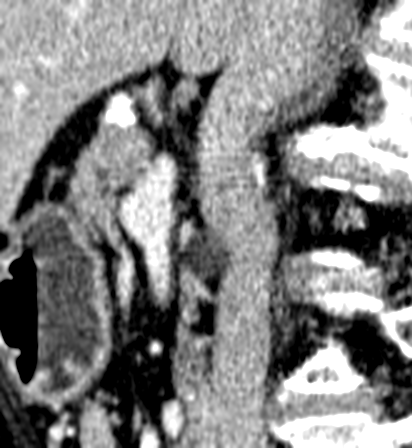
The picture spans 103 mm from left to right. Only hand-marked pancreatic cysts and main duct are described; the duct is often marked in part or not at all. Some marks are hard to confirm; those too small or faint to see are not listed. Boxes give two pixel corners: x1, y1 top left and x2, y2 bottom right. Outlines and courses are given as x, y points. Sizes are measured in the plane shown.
Portal venous CT of the pancreas, sagittal reformatted image, 2 mm thick, window level 60, width 250 HU.
Description: This plane shows a cyst in the pancreas, about 12 mm. The main duct crosses this plane, about 3 mm wide. Cyst: x1=184 y1=231 x2=230 y2=276. Main duct at (102, 174).
Conclusion: Cyst in the pancreas. Main pancreatic duct up to about 3 mm in this view.